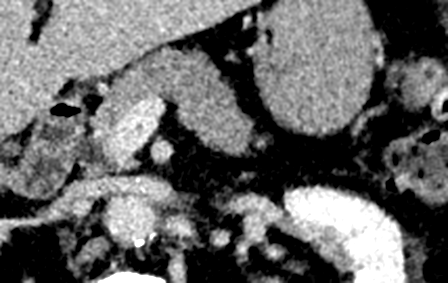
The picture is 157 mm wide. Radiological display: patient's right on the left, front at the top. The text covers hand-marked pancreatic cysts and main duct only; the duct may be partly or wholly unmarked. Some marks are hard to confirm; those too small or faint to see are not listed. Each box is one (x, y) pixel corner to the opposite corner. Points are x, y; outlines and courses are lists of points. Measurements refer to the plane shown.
Portal venous CT of the pancreas, axial image, averaged over 3 mm, soft-tissue window.
On this image: The main duct is cut in two separate segments on this slice, about 2 mm in caliber. First duct segment at (151, 72). Second duct segment at (174, 66).
Summary: Main duct up to about 2 mm wide where seen.